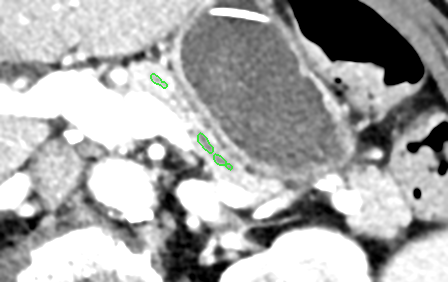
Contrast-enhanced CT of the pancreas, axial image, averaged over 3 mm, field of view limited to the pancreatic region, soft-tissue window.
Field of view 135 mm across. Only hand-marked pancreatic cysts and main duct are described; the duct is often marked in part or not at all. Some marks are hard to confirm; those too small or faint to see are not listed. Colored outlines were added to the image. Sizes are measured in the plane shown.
Description: The structure outlined in green is the main pancreatic duct. This slice does not pass through a cyst. The main pancreatic duct meets this plane in three places, about 3 mm wide.
Conclusion: Main duct up to about 3 mm wide where seen.